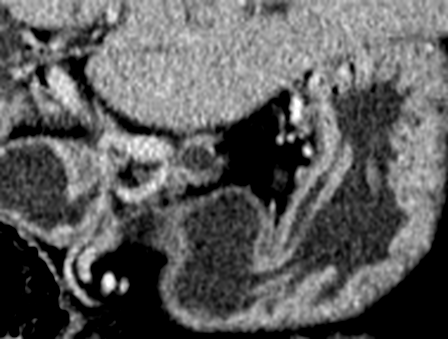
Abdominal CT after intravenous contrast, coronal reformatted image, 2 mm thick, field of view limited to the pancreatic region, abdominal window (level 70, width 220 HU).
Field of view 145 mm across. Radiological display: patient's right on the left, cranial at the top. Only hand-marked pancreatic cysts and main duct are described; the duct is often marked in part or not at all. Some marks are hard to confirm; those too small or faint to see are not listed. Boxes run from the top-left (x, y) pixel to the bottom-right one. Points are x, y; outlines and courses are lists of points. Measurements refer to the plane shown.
- Cysts: Pancreatic cyst, about 12 x 10 mm in this plane.
- Measurements: It measures about 15 HU.
- Position: Cyst: (178, 144) to (214, 173).
- Impression: Pancreatic cyst.